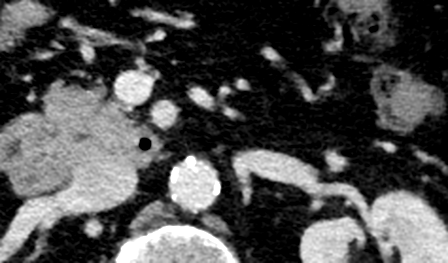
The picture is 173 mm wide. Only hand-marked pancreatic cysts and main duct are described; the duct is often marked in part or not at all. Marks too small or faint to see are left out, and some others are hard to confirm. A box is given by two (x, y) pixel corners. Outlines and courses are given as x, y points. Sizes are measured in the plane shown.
Abdominal CT after intravenous contrast, axial image, 3 mm thick, field of view limited to the pancreatic region, soft-tissue window.
FINDINGS: This slice does not pass through a cyst. The main pancreatic duct is cut across, about 2 mm wide. Main duct: (80, 136).
Conclusion: Main pancreatic duct up to about 2 mm in this view.